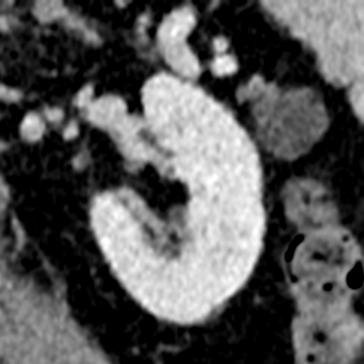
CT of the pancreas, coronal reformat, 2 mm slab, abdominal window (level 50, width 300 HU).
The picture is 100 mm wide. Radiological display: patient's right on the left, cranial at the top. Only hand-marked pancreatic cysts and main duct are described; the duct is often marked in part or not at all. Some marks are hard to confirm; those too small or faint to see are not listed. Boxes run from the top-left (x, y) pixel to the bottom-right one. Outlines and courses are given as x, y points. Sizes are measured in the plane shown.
Description: There is a pancreatic cystic lesion, measuring about 22 by 20 mm on this plane. Its attenuation is about 5 HU. Cyst: (251, 89) to (326, 161).
Impression: Cystic lesion in the pancreas.